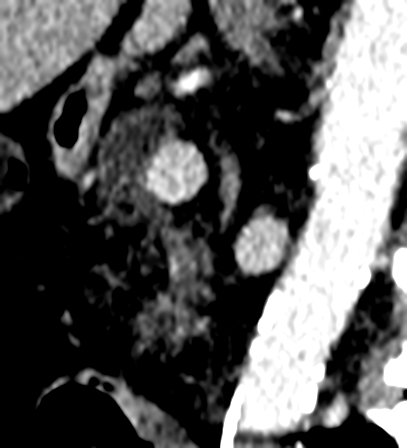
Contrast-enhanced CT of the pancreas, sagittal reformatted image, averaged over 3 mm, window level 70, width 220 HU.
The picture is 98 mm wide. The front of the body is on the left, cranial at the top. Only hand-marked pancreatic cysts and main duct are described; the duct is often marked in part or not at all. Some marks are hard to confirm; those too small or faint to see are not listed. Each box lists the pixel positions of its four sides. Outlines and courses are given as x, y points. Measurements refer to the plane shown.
There is a pancreatic cystic lesion, measuring about 2.5 x 1.3 cm on this plane. Its attenuation is about 5 HU. Position of the cyst: left=102, top=100, right=180, bottom=186.